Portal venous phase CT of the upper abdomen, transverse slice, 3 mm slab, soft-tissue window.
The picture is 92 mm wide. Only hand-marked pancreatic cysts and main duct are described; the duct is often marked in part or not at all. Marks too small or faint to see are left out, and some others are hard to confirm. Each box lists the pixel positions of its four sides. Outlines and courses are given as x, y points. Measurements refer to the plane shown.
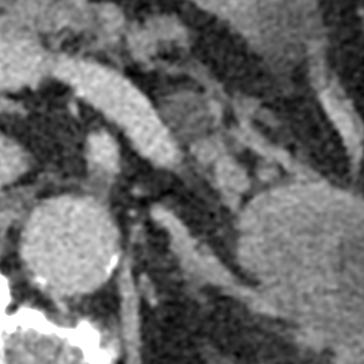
FINDINGS: Pancreatic cystic lesion, about 1.5 x 1.3 cm in this plane. Its attenuation is about 0 HU. Position of the cyst: left=159, top=88, right=213, bottom=142.
Impression: Cystic lesion in the pancreas.